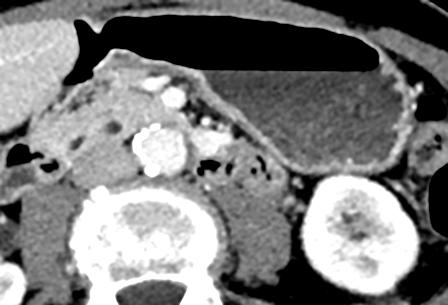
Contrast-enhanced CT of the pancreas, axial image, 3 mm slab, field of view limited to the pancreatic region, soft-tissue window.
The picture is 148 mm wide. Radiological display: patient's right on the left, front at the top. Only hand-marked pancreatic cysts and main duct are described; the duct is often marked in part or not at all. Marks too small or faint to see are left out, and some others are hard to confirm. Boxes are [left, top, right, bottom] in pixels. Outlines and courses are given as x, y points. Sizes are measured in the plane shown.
- Cysts: No pancreatic cyst is seen on this slice.
- Main duct: The main duct crosses this plane, about 4 mm in caliber.
- Position: Main duct: (113, 128).
- Impression: Main duct up to about 4 mm wide where seen.